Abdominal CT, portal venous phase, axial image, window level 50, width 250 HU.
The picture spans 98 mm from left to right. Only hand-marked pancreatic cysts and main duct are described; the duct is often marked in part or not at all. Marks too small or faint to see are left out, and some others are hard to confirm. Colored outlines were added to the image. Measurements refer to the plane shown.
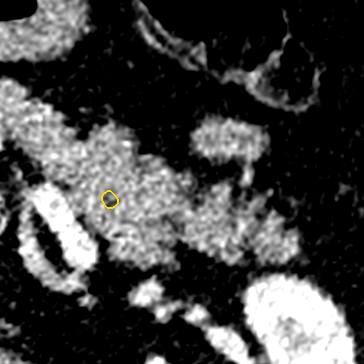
The yellow outline marks a pancreatic cyst. This slice shows a cystic lesion in the pancreas, about 4 mm.